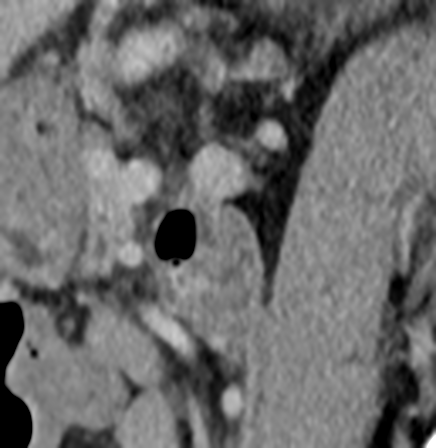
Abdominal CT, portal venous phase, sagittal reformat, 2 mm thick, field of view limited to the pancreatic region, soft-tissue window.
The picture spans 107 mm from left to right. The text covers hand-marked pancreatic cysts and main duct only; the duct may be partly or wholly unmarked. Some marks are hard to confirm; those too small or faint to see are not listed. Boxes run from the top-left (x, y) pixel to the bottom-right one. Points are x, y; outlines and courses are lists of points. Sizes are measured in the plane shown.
{"cysts": "A cyst is seen in the pancreas; it measures about 11 by 8 mm here.", "main duct": "The main duct crosses this plane, about 3 mm in caliber.", "position": "Cyst at (136, 90) to (179, 121). Main duct: (103, 218).", "impression": "Cyst in the pancreas. Main pancreatic duct up to about 3 mm in this view."}